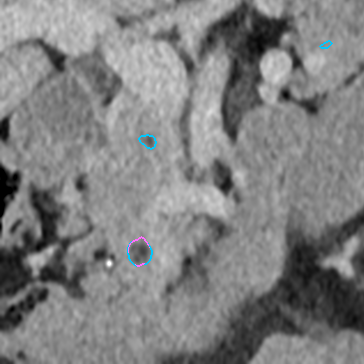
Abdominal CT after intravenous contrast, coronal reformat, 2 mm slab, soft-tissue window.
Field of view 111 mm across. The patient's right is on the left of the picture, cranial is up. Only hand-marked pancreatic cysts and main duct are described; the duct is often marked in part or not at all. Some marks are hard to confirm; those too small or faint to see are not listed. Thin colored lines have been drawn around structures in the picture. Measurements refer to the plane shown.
The structure outlined in pink is a cystic lesion of the pancreas. The structure outlined in blue is the main pancreatic duct. A cystic lesion is seen in the pancreas; it measures about 8 x 6 mm here. It lies less than 1 mm from the main pancreatic duct on this image. The main duct is cut in three separate segments on this plane, about 3 mm in caliber.